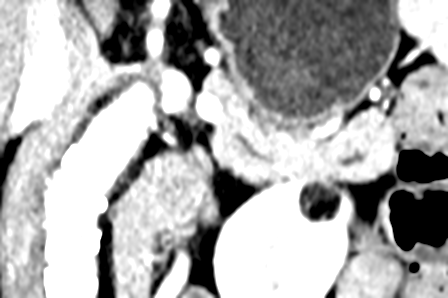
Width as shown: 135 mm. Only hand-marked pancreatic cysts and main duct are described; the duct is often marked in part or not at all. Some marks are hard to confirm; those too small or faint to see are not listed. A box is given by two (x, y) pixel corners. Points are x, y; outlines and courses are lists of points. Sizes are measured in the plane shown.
Abdominal CT, portal venous phase, coronal reconstruction, 2 mm slab, window level 70, width 220 HU.
No pancreatic cyst is seen on this plane. The main pancreatic duct meets this plane in two places, about 3 mm in caliber. First duct segment: (240, 138). Second duct segment at (357, 157).